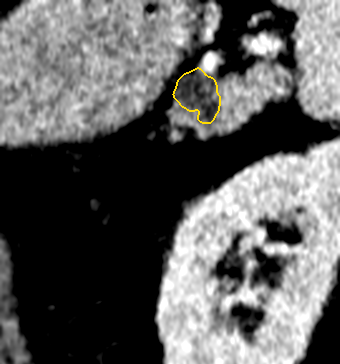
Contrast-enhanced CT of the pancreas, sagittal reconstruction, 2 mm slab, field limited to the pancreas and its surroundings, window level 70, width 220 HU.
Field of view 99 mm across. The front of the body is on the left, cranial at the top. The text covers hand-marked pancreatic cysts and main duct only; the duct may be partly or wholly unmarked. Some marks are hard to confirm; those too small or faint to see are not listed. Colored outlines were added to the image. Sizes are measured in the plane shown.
Description: The yellow outline marks a pancreatic cyst. This plane shows a cystic lesion in the pancreas, about 1.6 x 1.2 cm. It measures about 10 HU.
Impression: Pancreatic cystic lesion, up to 16 mm.